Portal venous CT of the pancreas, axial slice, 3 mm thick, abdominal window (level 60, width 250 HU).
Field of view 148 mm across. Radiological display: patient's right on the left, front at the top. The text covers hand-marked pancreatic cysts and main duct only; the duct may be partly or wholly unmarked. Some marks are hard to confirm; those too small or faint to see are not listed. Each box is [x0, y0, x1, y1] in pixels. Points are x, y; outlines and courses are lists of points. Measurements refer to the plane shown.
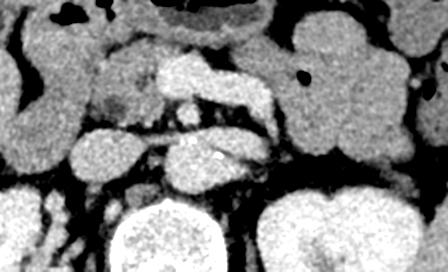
The main duct crosses this plane, about 3 mm wide. Position of the main duct: (141, 83).